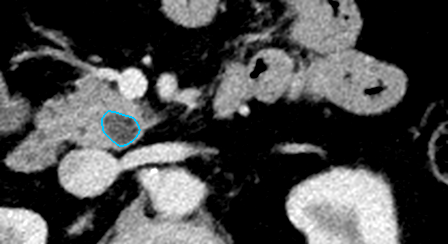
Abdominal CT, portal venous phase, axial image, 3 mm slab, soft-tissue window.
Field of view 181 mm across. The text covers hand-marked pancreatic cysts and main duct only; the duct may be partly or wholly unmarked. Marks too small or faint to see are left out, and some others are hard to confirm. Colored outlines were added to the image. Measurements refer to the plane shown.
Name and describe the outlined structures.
The structure outlined in blue is a cystic lesion of the pancreas. Pancreatic cyst, about 15 x 12 mm in this plane. Its attenuation is about 20 HU.